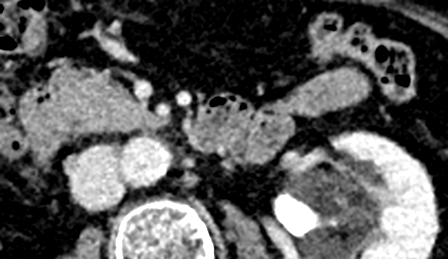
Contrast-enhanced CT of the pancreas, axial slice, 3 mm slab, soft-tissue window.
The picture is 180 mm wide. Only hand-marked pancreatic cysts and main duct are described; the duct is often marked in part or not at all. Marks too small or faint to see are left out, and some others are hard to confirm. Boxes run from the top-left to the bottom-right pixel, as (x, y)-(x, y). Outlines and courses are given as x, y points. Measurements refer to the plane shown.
- Cysts: No pancreatic cyst is seen on this slice.
- Main duct: The main pancreatic duct is cut across, about 3 mm in diameter.
- Position: Main duct at (76, 123).
- Impression: Main duct up to about 3 mm wide where seen.